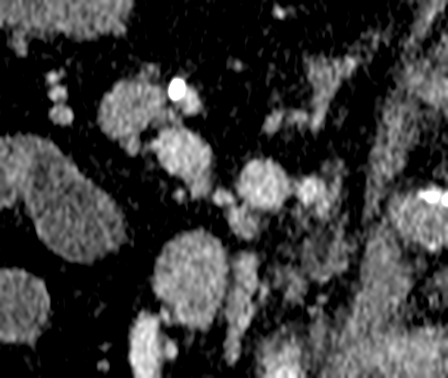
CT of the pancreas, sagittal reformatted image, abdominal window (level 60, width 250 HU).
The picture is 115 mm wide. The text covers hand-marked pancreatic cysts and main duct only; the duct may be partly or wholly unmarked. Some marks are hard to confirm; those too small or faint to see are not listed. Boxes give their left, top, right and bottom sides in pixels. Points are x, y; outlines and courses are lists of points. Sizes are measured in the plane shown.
This plane does not pass through a cyst. The main duct crosses this plane, about 2 mm in diameter. Position of the main duct: (137, 102).